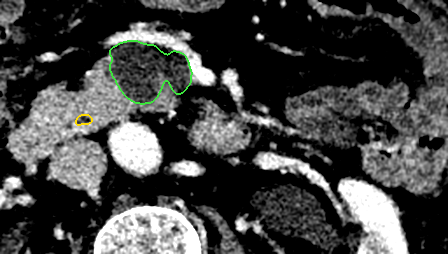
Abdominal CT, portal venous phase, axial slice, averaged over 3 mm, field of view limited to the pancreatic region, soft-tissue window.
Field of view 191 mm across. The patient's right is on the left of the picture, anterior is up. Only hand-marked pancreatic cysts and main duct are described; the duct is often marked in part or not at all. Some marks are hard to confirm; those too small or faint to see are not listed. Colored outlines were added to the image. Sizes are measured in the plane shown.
The structure outlined in green is a cystic lesion of the pancreas. The yellow outline marks the main pancreatic duct. Pancreatic cystic lesion, about 36 by 25 mm in this plane. Its attenuation is about 5 HU; the surrounding tissue measures about 90 HU. The main duct crosses this plane, about 4 mm in caliber.